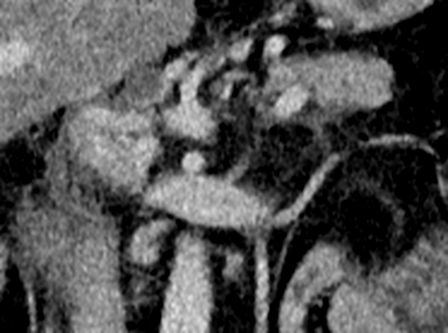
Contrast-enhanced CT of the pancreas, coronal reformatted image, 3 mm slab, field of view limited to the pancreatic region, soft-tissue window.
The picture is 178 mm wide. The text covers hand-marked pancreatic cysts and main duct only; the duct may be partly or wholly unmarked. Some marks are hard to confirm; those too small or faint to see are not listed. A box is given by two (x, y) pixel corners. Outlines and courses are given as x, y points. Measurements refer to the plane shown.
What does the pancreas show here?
This plane does not pass through a cyst. The main duct crosses this plane, about 2 mm in diameter. Main duct: (343, 81).